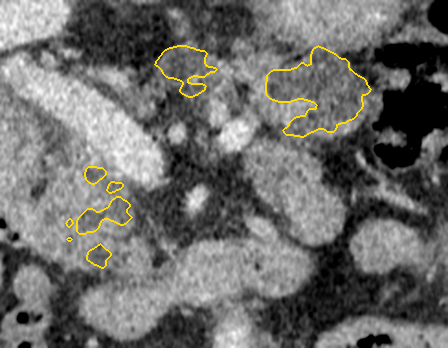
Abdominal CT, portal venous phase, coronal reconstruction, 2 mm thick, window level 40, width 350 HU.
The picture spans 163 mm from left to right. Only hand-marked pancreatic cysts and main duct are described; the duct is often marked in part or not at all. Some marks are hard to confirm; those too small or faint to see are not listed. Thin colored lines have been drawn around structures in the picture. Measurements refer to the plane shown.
The structures outlined in yellow are cystic lesions of the pancreas. This plane shows six cystic areas. They are listed from left to right, the upper first where one lies above another. The first measures about 7 x 6 mm. The second is about 21 x 9 mm. The third is about 8 mm. The fourth measures about 6 by 3 mm. The fifth is about 22 x 17 mm. The sixth is about 3.8 x 2.9 cm. The second and third are parts of one lesion that join on other planes. The second measures about 25 HU, against about 70 HU in the tissue around it. The fifth measures about 0 HU. The sixth measures about 10 HU.